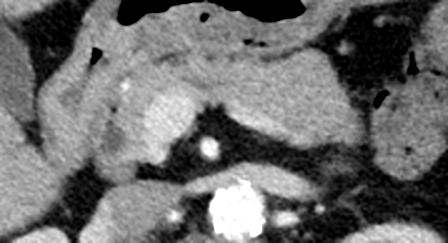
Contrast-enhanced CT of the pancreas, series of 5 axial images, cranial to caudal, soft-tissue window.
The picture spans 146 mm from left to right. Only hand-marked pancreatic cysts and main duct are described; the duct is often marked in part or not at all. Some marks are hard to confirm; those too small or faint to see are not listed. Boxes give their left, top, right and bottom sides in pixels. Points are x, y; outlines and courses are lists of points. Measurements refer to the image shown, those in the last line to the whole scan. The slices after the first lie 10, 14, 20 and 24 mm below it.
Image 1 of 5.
No pancreatic cyst is seen on this slice. The main duct crosses this plane, about 3 mm in caliber. Position of the main duct: (199, 84).
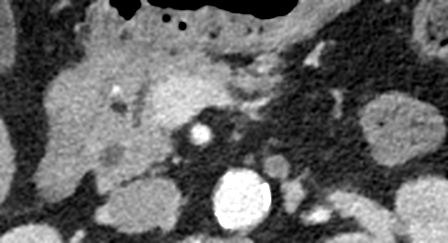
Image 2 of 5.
A cystic lesion is seen in the pancreas; it measures about 6 x 4 mm here. The main pancreatic duct runs in this plane for about 15 mm, about 3 mm in caliber. Cyst: left=110, top=101, right=126, bottom=114. The main duct runs through (136, 123) (138, 105) (146, 83).
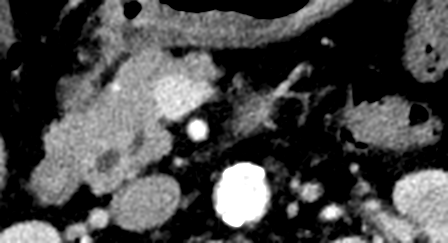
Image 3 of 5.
The main duct crosses this plane, about 4 mm in caliber. Main duct: (138, 141).
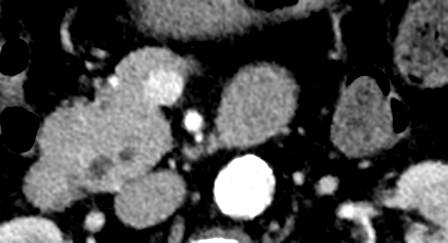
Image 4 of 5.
The main duct crosses this plane, about 4 mm wide. Position of the main duct: (126, 154).
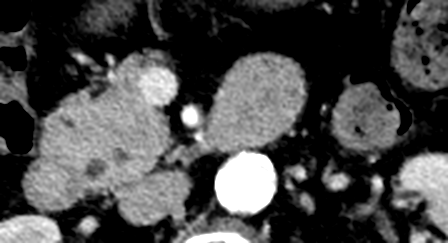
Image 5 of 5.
The main pancreatic duct is cut across, about 4 mm wide. Main duct at (118, 154).
IMPRESSION: The largest cystic lesion measures up to 7 mm. Main pancreatic duct up to about 4 mm.